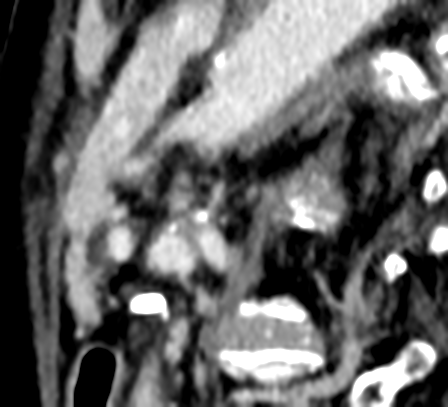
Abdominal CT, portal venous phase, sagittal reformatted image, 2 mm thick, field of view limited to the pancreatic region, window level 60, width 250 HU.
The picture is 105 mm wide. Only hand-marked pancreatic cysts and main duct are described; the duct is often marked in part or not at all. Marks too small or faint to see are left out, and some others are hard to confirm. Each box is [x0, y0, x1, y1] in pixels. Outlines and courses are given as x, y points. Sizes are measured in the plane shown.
This plane shows a cystic lesion in the pancreas, about 12 by 7 mm. Position of the cyst: [86, 228, 118, 278].